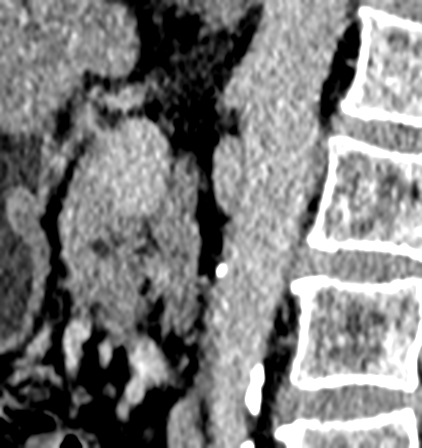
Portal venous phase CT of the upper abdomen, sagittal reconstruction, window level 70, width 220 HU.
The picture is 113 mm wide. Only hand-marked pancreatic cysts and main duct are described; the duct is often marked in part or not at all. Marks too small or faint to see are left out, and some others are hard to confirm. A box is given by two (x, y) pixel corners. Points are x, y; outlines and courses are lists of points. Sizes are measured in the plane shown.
Findings: This plane shows a cystic lesion in the pancreas, about 4 mm. The main pancreatic duct is cut across, about 4 mm wide. Cyst: (178, 255). Main duct at (99, 248).
Summary: Pancreatic cystic lesion, up to 4 mm. Main pancreatic duct up to about 4 mm in this view.